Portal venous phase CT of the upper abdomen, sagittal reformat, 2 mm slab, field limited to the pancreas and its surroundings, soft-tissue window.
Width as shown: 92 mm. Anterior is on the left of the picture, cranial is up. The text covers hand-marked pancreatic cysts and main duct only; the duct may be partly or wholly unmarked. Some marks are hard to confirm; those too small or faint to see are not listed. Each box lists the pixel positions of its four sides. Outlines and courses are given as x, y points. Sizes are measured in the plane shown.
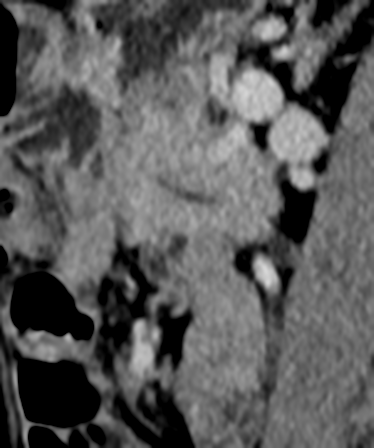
Findings: The main duct can be followed for about 13 mm on this plane, about 2 mm in diameter. Course of the main duct: (160, 181) (198, 198).
Impression: Main duct up to about 2 mm wide where seen.